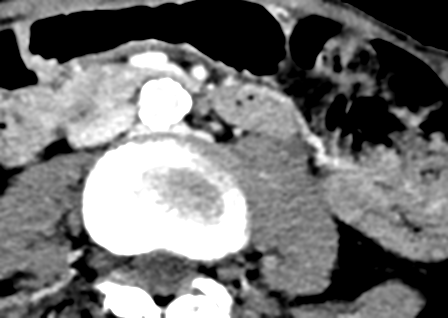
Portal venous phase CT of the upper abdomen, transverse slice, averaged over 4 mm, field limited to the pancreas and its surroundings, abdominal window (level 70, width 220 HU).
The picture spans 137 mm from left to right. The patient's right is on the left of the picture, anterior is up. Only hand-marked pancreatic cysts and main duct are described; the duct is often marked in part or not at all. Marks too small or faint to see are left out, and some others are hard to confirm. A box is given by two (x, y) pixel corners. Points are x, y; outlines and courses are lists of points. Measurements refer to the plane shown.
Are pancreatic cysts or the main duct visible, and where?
This slice does not pass through a cyst. The main duct crosses this plane, about 3 mm in caliber. Main duct at (81, 114).